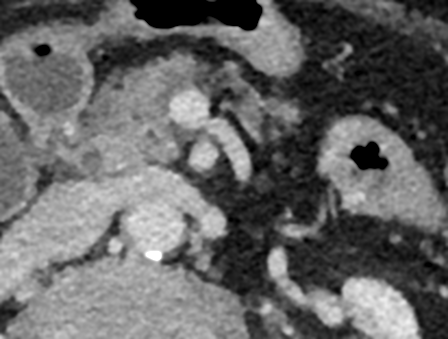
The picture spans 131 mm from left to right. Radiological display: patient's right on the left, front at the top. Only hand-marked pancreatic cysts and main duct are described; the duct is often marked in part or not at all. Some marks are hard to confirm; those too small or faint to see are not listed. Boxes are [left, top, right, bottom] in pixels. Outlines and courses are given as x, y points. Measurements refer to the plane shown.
Abdominal CT after intravenous contrast, axial image, abdominal window (level 40, width 350 HU).
Description: There is a pancreatic cyst, measuring about 5 mm on this slice. It lies about 4 mm from the main duct. The main pancreatic duct is cut across, about 2 mm in diameter. Cyst: (150, 134). Main duct: (136, 116).
Summary: Pancreatic cyst, up to 5 mm. Main duct up to about 2 mm wide where seen.